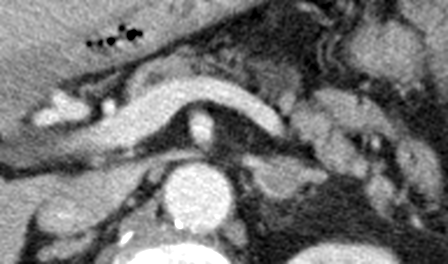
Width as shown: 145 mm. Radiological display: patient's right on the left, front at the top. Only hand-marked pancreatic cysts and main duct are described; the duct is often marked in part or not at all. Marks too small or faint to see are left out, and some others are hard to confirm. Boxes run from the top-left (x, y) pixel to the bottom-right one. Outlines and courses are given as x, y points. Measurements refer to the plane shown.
Contrast-enhanced CT of the pancreas, axial slice, 3 mm slab, field limited to the pancreas and its surroundings, soft-tissue window.
A cyst is seen in the pancreas; it measures about 7 x 6 mm here. The main duct crosses this plane, about 4 mm wide. Cyst at (272, 72) to (291, 89). Main duct at (152, 78).